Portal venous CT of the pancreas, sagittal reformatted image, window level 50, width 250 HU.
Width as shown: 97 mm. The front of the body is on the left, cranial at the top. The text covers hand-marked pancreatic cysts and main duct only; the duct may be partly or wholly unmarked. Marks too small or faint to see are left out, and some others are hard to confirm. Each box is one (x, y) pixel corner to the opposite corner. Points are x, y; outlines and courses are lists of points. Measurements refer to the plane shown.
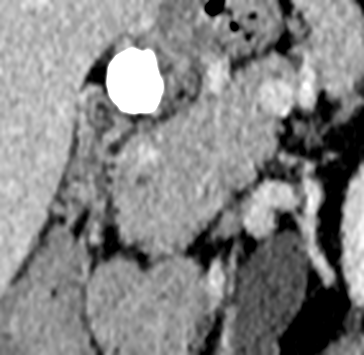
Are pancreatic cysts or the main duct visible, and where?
A cyst is seen in the pancreas; it measures about 4 mm here. Position of the cyst: (141, 180).